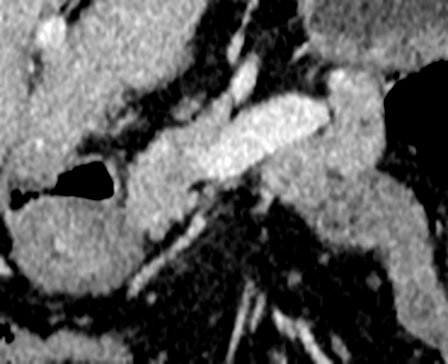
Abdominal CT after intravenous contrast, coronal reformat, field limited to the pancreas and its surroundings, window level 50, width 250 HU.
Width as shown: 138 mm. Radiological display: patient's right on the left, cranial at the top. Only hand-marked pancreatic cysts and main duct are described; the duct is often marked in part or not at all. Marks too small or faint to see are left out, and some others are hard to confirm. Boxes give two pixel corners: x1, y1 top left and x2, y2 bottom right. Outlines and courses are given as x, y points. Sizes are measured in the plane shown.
{"cysts": "This plane shows a cyst in the pancreas, about 4 mm.", "main duct": "The main duct crosses this plane, about 2 mm in caliber.", "position": "Position of the cyst: (364, 123). Main duct: (172, 176).", "impression": "Pancreatic cyst, up to 4 mm. Main duct up to about 2 mm wide where seen."}